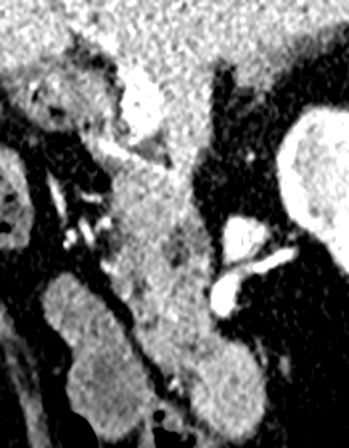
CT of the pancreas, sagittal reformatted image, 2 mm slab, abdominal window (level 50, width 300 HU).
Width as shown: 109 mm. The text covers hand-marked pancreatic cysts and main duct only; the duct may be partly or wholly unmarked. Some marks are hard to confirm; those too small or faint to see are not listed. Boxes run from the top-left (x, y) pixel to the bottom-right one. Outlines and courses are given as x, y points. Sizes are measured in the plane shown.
There is a pancreatic cyst, measuring about 8 mm on this plane. Its attenuation is about 10 HU. Cyst: (166, 243) to (191, 265).